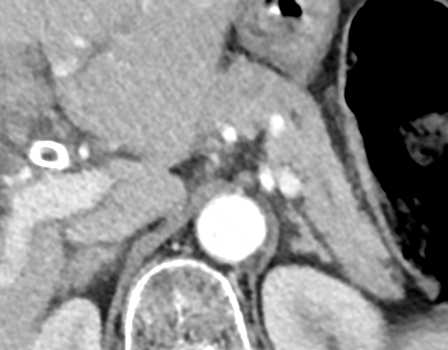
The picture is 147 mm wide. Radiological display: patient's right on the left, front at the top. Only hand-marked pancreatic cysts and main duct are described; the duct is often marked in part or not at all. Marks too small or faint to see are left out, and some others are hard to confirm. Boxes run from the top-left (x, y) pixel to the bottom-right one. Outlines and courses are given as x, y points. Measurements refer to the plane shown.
Portal venous phase CT of the upper abdomen, axial image, 3 mm slab, field limited to the pancreas and its surroundings, soft-tissue window.
On this image: No pancreatic cyst is seen on this slice. The main duct is cut in two separate segments on this slice, about 3 mm in caliber. First duct segment at (294, 115). Course of the second duct segment: 328,192 334,205.
Conclusion: Main duct up to about 3 mm wide where seen.